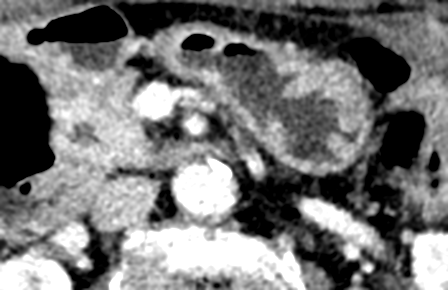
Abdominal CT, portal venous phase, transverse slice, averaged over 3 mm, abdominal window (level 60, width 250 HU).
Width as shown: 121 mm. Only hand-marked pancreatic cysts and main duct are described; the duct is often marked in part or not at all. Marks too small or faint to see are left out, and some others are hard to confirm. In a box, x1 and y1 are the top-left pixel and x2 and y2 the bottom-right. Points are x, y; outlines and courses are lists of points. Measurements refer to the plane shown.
A cyst is seen in the pancreas; it measures about 7 x 5 mm here. Position of the cyst: x1=74 y1=122 x2=96 y2=140.